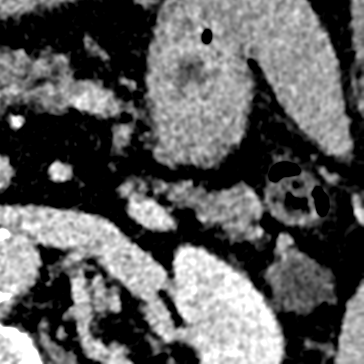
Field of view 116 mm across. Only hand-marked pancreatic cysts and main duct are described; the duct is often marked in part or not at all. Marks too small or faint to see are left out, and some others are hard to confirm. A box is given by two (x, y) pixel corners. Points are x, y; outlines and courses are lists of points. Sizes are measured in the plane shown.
Portal venous phase CT of the upper abdomen, transverse slice, field of view limited to the pancreatic region, abdominal window (level 50, width 250 HU).
{"cysts": "Pancreatic cystic lesion, about 21 x 17 mm in this plane.", "measurements": "Its attenuation is about 5 HU.", "position": "The edge of the cyst runs through (293, 258) (309, 259) (324, 268) (330, 274) (330, 285) (333, 295) (333, 299) (331, 301) (321, 301) (308, 311) (298, 311) (285, 307) (277, 300) (276, 288) (278, 281) (275, 275) (275, 270) (287, 260).", "impression": "Cystic lesion in the pancreas."}